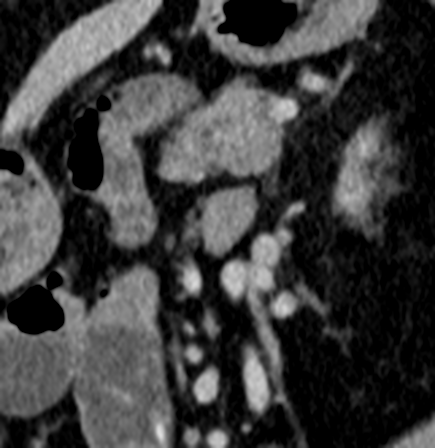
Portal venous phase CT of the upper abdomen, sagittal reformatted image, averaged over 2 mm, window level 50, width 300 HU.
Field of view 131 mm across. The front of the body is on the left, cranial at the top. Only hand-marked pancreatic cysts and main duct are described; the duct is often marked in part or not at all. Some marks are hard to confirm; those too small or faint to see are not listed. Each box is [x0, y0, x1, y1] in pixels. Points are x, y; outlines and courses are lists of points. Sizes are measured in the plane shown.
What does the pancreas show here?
This plane does not pass through a cyst. The main duct crosses this plane, about 2 mm in caliber. Main duct: (218, 122).